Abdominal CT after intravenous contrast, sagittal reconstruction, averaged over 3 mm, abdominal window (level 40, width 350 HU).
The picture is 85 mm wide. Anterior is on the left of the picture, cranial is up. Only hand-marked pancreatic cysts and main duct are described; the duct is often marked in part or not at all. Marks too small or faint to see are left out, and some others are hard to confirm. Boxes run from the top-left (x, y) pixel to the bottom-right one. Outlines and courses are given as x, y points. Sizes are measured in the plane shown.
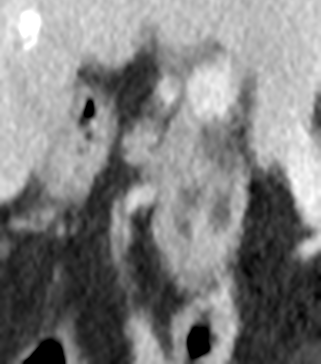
Findings: There is a pancreatic cystic lesion, measuring about 14 x 7 mm on this plane. Outline of the cyst: 195,183 201,187 204,195 197,206 186,214 188,226 185,233 179,229 176,220 181,206 180,190 182,187 188,188.
Conclusion: Pancreatic cystic lesion.